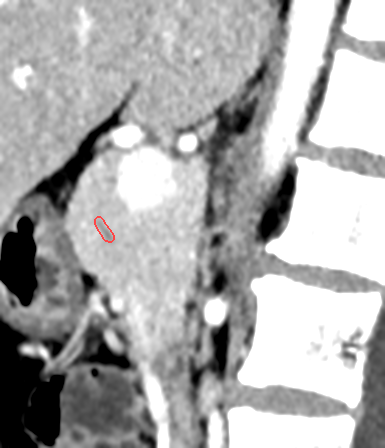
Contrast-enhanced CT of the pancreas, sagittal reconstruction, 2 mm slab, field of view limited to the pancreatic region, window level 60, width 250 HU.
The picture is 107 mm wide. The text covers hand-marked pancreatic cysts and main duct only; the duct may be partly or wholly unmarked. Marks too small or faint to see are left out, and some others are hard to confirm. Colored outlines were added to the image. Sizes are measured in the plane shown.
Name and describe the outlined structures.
The red outline marks the main pancreatic duct. No pancreatic cyst is seen on this plane. The main pancreatic duct is cut across, about 3 mm in caliber.